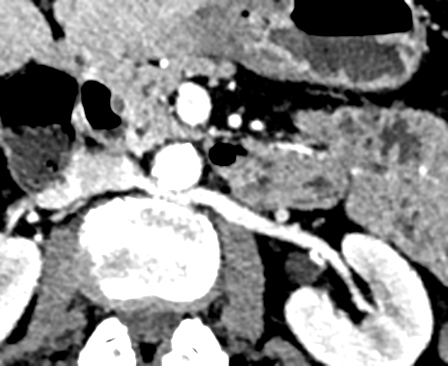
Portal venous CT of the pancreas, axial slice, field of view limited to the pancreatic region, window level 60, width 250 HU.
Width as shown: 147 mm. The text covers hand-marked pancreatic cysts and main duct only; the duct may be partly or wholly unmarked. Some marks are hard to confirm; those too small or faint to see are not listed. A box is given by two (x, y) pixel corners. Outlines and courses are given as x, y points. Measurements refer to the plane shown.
Description: There is a pancreatic cyst, measuring about 6 by 2 mm on this slice. The distance from it to the main pancreatic duct is about 11 mm. The main pancreatic duct is cut across, about 3 mm wide. Cyst: (143, 82)-(153, 96). Main duct at (139, 131).
IMPRESSION: Pancreatic cyst, up to 6 mm. Main duct up to about 3 mm wide where seen.